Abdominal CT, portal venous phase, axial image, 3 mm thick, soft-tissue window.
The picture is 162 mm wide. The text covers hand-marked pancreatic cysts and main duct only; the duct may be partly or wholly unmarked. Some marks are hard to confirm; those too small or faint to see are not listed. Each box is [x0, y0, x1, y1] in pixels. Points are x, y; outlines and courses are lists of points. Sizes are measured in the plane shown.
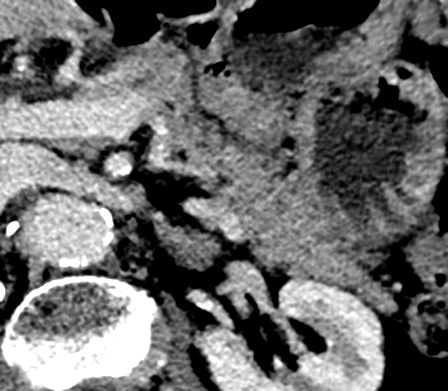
FINDINGS: This slice does not pass through a cyst. The main duct crosses this plane, about 3 mm in diameter. Main duct at (138, 82).
Summary: Main pancreatic duct up to about 3 mm in this view.